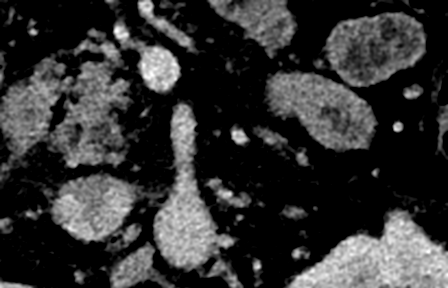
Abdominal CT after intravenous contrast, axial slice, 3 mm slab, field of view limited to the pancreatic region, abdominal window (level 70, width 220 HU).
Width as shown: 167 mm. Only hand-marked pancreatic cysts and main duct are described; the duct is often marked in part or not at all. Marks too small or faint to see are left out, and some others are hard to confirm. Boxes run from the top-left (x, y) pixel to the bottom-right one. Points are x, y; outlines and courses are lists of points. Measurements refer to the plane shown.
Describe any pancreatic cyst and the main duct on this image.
Pancreatic cystic lesion, about 11 x 9 mm in this plane. Its attenuation is about 20 HU; the surrounding tissue measures about 40 HU. Cyst: (90, 122) to (114, 145).